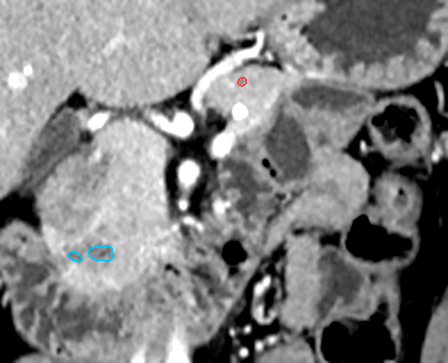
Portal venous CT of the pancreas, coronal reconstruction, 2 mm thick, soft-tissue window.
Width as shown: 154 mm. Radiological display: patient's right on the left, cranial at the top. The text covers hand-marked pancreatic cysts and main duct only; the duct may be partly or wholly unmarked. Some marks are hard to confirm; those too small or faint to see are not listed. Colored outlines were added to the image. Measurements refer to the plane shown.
- Outlines: The structure outlined in blue is a cystic lesion of the pancreas. The structure outlined in red is the main pancreatic duct.
- Cysts: One pancreatic cystic lesion appears as two separate parts on this plane. From left to right on the picture: The first measures about 4 mm. The second is about 8 by 5 mm.
- Main duct: The main pancreatic duct is cut across, about 2 mm wide.
- Impression: Pancreatic cystic lesion. Main duct up to about 2 mm wide where seen.